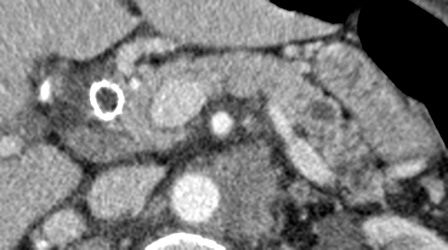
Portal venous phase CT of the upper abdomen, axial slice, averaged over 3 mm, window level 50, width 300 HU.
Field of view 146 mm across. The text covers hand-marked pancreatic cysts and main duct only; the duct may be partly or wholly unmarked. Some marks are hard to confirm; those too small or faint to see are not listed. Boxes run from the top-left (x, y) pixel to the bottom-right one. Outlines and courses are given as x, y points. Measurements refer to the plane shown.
- Cysts: There are two pancreatic cystic lesions in view. They are listed from left to right on the picture. The first measures about 9 by 6 mm. The second measures about 12 x 7 mm.
- Measurements: The attenuation of the first is about 15 HU.
- Position: Position of the first cyst: (310, 101) to (333, 121). Outline of the second cyst: 363,156 368,157 369,164 362,174 360,185 353,184 348,174 339,175 334,170 341,163 345,163 349,166 357,166.
- Impression: Two cystic lesions of the pancreas on this image.